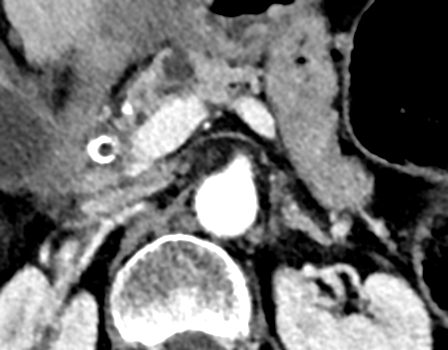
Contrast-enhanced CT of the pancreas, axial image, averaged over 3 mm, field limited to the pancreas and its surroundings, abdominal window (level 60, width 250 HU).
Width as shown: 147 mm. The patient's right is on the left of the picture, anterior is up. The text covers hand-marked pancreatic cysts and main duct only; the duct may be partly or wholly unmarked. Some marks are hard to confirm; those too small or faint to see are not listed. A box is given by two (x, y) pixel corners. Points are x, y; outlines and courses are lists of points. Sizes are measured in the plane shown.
On this image: A cystic lesion is seen in the pancreas; it measures about 12 x 10 mm here. It measures about 15 HU, against about 70 HU in the tissue around it. The main pancreatic duct is cut across, about 4 mm wide. Cyst at (162, 47)-(194, 81). Position of the main duct: (172, 89).
Summary: Pancreatic cystic lesion. Main duct up to about 4 mm wide where seen.